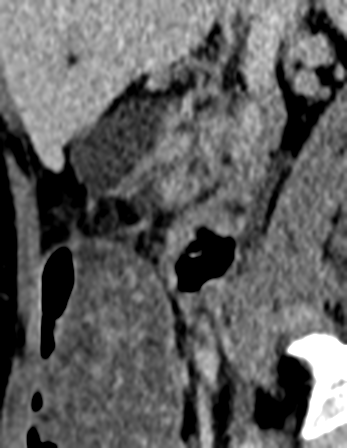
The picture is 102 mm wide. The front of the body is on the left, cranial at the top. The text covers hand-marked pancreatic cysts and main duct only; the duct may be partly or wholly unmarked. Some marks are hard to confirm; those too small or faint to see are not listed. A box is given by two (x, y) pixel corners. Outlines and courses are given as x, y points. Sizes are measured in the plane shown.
CT of the pancreas, sagittal reformat, field limited to the pancreas and its surroundings, abdominal window (level 70, width 220 HU).
- Cysts: There are two pancreatic cysts in view. They are listed from left to right on the picture. The first measures about 3.3 x 2.0 cm. The second is about 5 mm.
- Main duct: The main pancreatic duct is cut across, about 4 mm in diameter.
- Position: Outline of the first cyst: (145, 97) (153, 99) (160, 108) (163, 116) (154, 137) (157, 142) (157, 147) (142, 159) (131, 174) (118, 185) (100, 185) (80, 182) (70, 164) (70, 155) (66, 145) (67, 142) (98, 121) (113, 105) (131, 98). Position of the second cyst: (140, 204)-(157, 214). Main duct: (225, 157).
- Impression: Two pancreatic cysts in this view. Main pancreatic duct up to about 4 mm in this view.